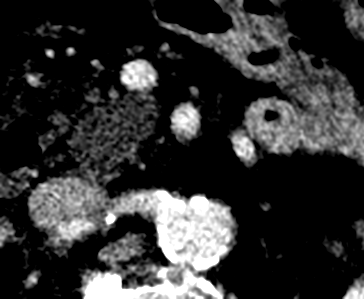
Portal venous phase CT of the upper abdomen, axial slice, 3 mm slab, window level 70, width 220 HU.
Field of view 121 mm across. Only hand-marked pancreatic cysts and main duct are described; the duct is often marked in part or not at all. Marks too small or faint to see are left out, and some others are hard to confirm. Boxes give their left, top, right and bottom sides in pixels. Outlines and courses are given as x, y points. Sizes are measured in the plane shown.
FINDINGS: Pancreatic cyst, about 3.3 x 2.2 cm in this plane. It measures about 5 HU. Outline of the cyst: (130, 94) (141, 94) (150, 96) (154, 99) (157, 106) (157, 120) (154, 126) (154, 131) (141, 146) (136, 148) (132, 154) (120, 164) (115, 174) (98, 174) (80, 162) (71, 152) (69, 139) (73, 128) (77, 121) (91, 110) (101, 106) (111, 99).
Impression: 33 mm cyst in the pancreas.